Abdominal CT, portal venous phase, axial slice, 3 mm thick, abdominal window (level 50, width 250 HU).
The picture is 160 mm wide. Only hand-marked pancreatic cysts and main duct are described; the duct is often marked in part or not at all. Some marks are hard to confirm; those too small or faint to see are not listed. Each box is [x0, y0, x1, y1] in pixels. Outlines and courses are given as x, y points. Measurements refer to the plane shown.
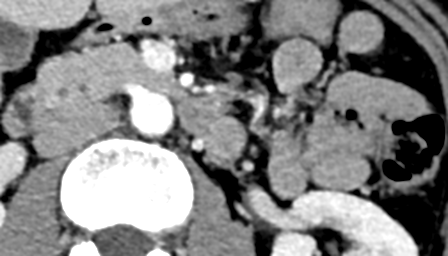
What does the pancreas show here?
This slice does not pass through a cyst. The main duct crosses this plane, about 3 mm in diameter. Main duct at (82, 87).